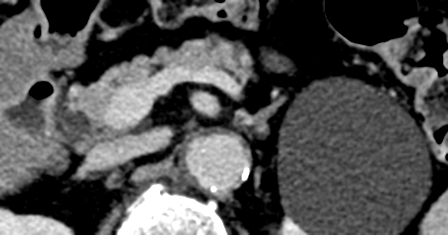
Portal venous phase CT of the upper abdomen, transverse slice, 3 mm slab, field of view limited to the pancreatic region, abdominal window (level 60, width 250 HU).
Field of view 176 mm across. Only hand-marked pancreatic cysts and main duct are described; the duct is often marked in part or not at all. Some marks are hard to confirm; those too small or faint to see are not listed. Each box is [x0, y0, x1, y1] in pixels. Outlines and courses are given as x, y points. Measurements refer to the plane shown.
- Cysts: There are three pancreatic cysts in view. They are listed from left to right on the picture. The first is about 4 mm. The second is about 6 by 4 mm. The third is about 6 by 4 mm.
- Position: First cyst at (115, 82). Second cyst at [209, 35, 219, 49]. Position of the third cyst: [232, 45, 243, 58].
- Impression: Three cystic lesions of the pancreas on this image.